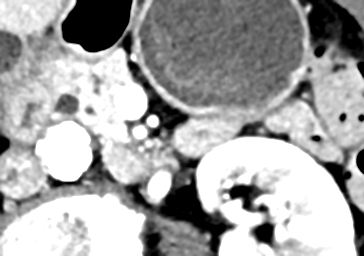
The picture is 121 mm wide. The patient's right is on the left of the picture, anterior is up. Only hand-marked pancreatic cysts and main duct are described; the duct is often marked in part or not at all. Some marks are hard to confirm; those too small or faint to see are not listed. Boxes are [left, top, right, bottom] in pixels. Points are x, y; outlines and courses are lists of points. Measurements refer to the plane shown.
Contrast-enhanced CT of the pancreas, axial slice, 3 mm thick, field of view limited to the pancreatic region, abdominal window (level 60, width 250 HU).
Findings: A cyst is seen in the pancreas; it measures about 6 x 3 mm here. Cyst: [92, 76, 101, 92].
Impression: Pancreatic cyst.